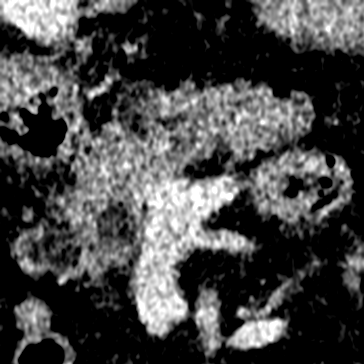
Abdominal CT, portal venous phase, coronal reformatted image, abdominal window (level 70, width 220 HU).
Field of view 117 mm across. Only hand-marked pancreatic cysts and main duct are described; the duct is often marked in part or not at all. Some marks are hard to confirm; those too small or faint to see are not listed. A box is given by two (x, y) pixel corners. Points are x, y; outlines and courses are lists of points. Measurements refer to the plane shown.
Description: There are four pancreatic cystic lesions in view. They are listed from left to right on the picture. The first measures about 18 by 13 mm. The second measures about 5 mm. The third measures about 1.5 x 1.4 cm. The fourth measures about 19 by 13 mm. The attenuation of the first is about -5 HU. The third measures about 5 HU, against about 70 HU in the tissue around it. The attenuation of the fourth is about 5 HU. Position of the first cyst: (26, 227)-(80, 267). Second cyst: (109, 300). Third cyst at (96, 203)-(137, 242). Position of the fourth cyst: (117, 82)-(155, 138).
Impression: Four cystic lesions of the pancreas on this image.